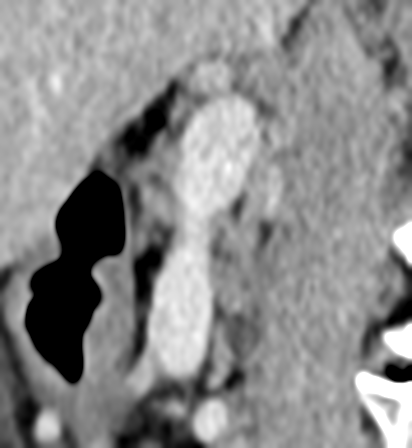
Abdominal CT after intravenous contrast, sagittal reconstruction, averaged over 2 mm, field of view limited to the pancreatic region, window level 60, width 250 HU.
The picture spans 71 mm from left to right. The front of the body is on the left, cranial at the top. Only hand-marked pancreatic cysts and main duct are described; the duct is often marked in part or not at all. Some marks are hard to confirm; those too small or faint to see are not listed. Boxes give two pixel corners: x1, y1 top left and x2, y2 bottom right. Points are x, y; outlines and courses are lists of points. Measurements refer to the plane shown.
- Cysts: This plane does not pass through a cyst.
- Main duct: The main pancreatic duct is cut across, about 3 mm in caliber.
- Position: Main duct: (155, 180).
- Impression: Main pancreatic duct up to about 3 mm in this view.